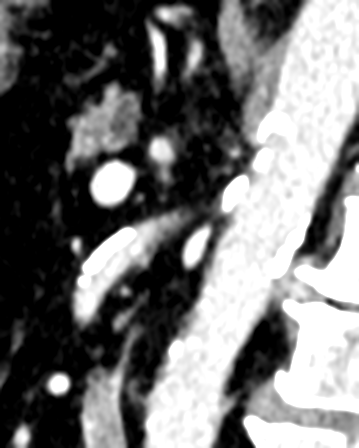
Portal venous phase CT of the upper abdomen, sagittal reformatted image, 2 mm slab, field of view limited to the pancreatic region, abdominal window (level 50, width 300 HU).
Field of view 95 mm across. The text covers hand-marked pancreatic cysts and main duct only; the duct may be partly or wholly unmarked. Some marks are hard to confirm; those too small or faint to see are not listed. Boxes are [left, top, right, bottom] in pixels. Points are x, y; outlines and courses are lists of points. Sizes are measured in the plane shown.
This plane shows a cyst in the pancreas, about 5 mm. Cyst at [117, 105, 135, 118].